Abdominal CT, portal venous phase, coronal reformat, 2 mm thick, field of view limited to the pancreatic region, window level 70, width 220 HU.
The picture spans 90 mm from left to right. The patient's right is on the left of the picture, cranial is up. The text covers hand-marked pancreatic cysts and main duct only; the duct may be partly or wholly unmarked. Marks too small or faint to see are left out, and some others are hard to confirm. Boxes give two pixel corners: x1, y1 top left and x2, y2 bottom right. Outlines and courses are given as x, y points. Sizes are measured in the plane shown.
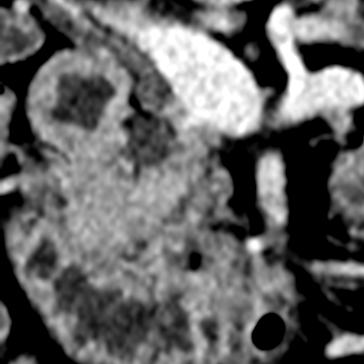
On this image: Pancreatic cystic lesion, about 15 by 13 mm in this plane. Its attenuation is about 20 HU; the surrounding tissue measures about 85 HU. The main duct crosses this plane, about 3 mm in diameter. Cyst: x1=126 y1=113 x2=184 y2=169. Position of the main duct: (208, 173).
Summary: Pancreatic cystic lesion. Main duct up to about 3 mm wide where seen.